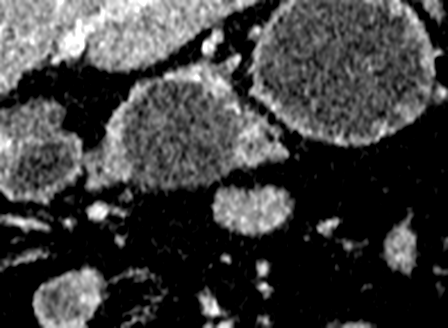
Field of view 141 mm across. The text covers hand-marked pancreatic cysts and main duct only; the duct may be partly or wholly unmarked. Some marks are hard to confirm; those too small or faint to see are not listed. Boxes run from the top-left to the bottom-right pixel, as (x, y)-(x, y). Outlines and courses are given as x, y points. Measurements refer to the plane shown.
Contrast-enhanced CT of the pancreas, coronal reformat, 2 mm thick, window level 50, width 250 HU.
- Cysts: There is a pancreatic cyst, measuring about 38 by 35 mm on this plane.
- Measurements: It measures about 5 HU.
- Position: The edge of the cyst runs through (155, 80) (182, 80) (194, 83) (216, 97) (225, 100) (237, 117) (239, 122) (239, 133) (234, 146) (234, 152) (230, 159) (223, 164) (221, 169) (212, 179) (203, 181) (194, 187) (168, 187) (153, 178) (144, 177) (138, 174) (127, 161) (122, 149) (124, 112) (135, 99) (142, 95) (151, 86).
- Impression: Cyst in the pancreas.